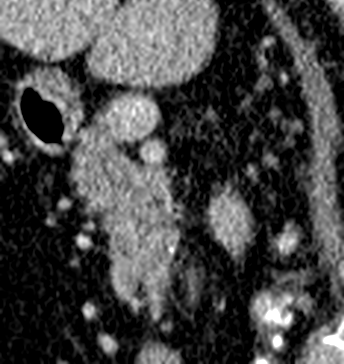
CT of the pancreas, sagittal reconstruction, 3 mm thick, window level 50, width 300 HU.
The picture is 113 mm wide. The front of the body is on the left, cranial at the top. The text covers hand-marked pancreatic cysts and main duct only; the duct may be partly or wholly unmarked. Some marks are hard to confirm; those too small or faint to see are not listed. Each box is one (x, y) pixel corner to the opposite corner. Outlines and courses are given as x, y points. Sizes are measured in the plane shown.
There is a pancreatic cystic lesion, measuring about 13 by 9 mm on this plane. Cyst: (178, 266) to (204, 305).